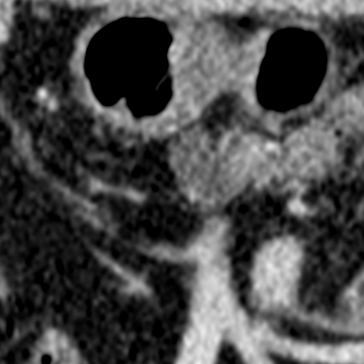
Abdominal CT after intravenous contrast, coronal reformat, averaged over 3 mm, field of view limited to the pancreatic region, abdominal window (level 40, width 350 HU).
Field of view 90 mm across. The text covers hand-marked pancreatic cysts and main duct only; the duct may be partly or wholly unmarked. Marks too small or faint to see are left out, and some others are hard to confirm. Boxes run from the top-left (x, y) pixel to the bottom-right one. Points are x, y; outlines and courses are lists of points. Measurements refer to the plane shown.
FINDINGS: There is a pancreatic cystic lesion, measuring about 17 x 12 mm on this plane. It measures about 10 HU. Cyst at (172, 130) to (227, 190).
IMPRESSION: 17 mm cystic lesion in the pancreas.